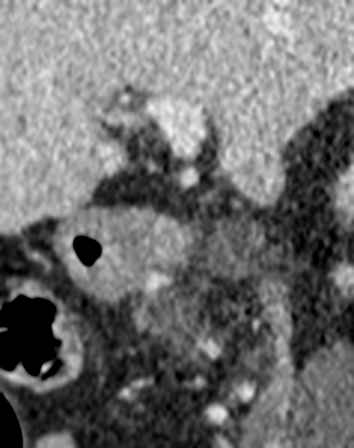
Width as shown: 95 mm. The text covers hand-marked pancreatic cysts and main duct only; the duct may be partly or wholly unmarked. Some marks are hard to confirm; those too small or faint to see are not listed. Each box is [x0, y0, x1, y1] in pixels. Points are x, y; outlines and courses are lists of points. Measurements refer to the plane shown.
Abdominal CT after intravenous contrast, sagittal reconstruction, 2 mm thick, soft-tissue window.
A single pancreatic lesion appears as two separate cystic areas that join on other planes. From left to right on the picture: The first is about 2.1 x 1.2 cm. The second measures about 17 x 11 mm. First part: [133, 287, 204, 343]. Position of the second part: [198, 220, 259, 262].